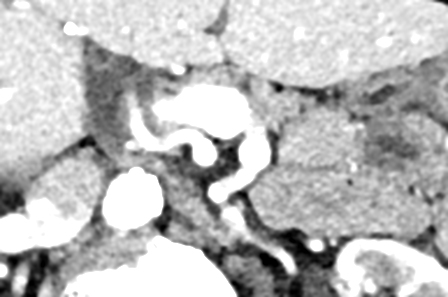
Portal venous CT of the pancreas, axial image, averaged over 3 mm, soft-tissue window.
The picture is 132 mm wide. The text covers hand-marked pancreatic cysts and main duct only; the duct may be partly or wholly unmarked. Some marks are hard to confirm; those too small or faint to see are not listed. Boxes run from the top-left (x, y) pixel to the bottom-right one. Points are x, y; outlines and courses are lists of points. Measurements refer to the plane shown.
This slice does not pass through a cyst. The main pancreatic duct meets this plane in two places, about 3 mm wide. First duct segment: (146, 103). Position of the second duct segment: (244, 85).